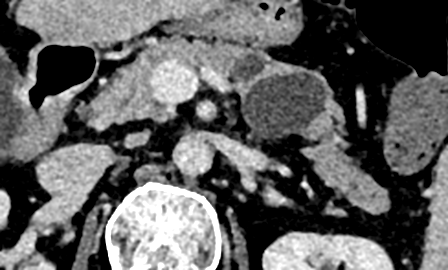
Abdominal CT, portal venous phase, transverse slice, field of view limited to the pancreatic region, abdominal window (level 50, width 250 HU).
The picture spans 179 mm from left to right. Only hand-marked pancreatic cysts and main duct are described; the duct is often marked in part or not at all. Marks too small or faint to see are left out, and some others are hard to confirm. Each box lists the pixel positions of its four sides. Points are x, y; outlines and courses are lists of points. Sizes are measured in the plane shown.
On this image: There are two pancreatic cystic lesions in view. From left to right on the picture: The first measures about 13 by 9 mm. The second is about 3.5 x 2.4 cm. The attenuation of the first is about 10 HU. The second measures about 5 HU. The main pancreatic duct meets this plane in two places, about 3 mm in diameter. The edge of the first cyst runs through (252, 53) (259, 55) (263, 59) (263, 68) (261, 71) (249, 79) (243, 80) (236, 76) (233, 70) (236, 62) (239, 59). Outline of the second cyst: (300, 72) (306, 72) (315, 76) (323, 84) (326, 90) (323, 110) (309, 124) (298, 132) (290, 132) (276, 138) (264, 137) (257, 133) (253, 129) (242, 111) (242, 104) (249, 89) (261, 79) (276, 74) (288, 75). Course of the first duct segment: (119, 107) (133, 84). Second duct segment: (267, 62).
IMPRESSION: Two pancreatic cysts in this view. Main pancreatic duct up to about 3 mm in this view.